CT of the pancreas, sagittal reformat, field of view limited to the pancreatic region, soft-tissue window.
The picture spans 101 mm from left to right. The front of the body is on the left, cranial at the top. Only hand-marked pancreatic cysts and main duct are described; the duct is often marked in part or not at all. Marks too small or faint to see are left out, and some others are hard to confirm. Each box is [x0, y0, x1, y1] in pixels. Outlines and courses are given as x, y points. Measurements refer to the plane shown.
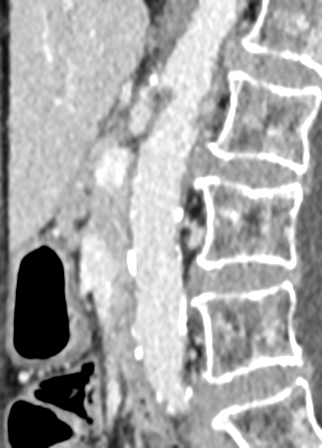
On this image: No pancreatic cyst is seen on this plane. The main pancreatic duct is cut across, about 3 mm in diameter. Main duct at (87, 189).
Summary: Main duct up to about 3 mm wide where seen.